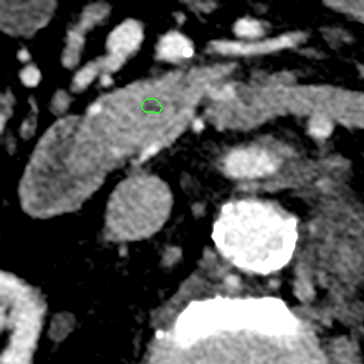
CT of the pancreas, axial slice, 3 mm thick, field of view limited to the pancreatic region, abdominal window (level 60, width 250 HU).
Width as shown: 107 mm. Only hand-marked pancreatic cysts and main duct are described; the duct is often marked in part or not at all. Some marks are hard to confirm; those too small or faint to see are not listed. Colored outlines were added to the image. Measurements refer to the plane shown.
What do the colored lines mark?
The structure outlined in green is a cystic lesion of the pancreas. This slice shows a cyst in the pancreas, about 5 mm.